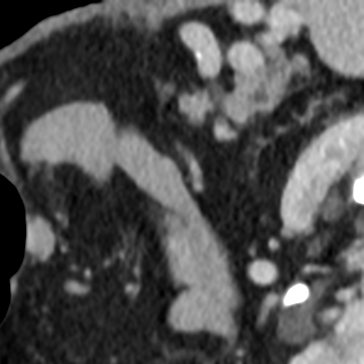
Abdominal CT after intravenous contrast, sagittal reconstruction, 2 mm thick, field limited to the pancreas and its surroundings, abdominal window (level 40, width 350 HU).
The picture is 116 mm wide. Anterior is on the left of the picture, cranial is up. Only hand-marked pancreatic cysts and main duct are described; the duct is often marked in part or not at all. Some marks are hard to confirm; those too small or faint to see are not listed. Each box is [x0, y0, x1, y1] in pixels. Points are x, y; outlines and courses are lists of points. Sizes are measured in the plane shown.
Pancreatic cystic lesion, about 6 by 4 mm in this plane. Cyst at [248, 94, 267, 104].